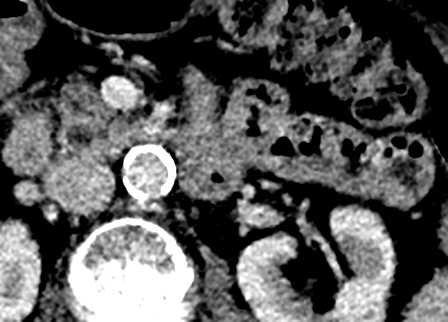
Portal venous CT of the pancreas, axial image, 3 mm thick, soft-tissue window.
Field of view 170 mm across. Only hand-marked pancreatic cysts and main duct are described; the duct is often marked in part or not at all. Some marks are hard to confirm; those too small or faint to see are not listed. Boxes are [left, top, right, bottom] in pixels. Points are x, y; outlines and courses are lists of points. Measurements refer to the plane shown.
Findings: No pancreatic cyst is seen on this slice. The main duct crosses this plane, about 4 mm in caliber. Main duct at (102, 133).
Conclusion: Main duct up to about 4 mm wide where seen.